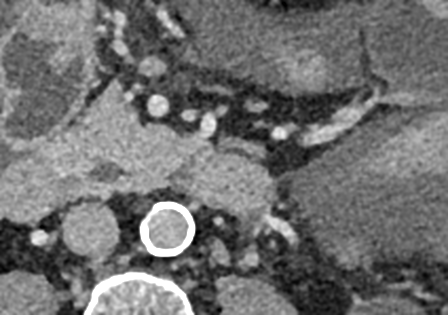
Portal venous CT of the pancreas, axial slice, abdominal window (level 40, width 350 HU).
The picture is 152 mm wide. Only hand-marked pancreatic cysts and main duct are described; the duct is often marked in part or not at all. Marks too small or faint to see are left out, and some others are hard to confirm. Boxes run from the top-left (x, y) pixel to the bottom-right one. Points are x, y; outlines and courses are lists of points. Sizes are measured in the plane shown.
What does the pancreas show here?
This slice does not pass through a cyst. The main duct crosses this plane, about 3 mm wide. Position of the main duct: (110, 172).